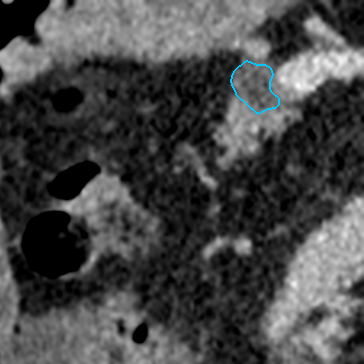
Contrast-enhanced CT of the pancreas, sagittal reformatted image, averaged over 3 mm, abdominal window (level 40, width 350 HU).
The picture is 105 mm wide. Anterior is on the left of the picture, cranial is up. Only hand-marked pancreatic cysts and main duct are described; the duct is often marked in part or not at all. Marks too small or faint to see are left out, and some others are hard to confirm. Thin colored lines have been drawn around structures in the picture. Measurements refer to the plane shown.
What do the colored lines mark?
The blue outline marks a pancreatic cyst. Pancreatic cyst, about 16 by 12 mm in this plane. It measures about -5 HU.